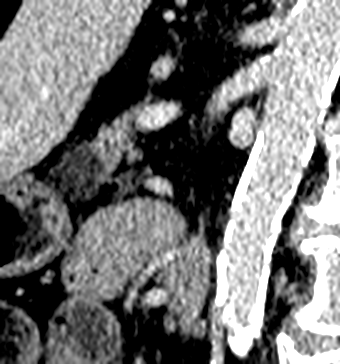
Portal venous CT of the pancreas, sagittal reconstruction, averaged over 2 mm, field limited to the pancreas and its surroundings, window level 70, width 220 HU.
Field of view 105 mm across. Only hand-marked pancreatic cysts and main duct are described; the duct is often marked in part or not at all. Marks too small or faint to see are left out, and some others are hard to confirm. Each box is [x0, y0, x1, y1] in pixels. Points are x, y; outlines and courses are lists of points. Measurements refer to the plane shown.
Pancreatic cystic lesion, about 1.4 x 1.2 cm in this plane. Its attenuation is about 10 HU. Cyst at [56, 150, 102, 188].